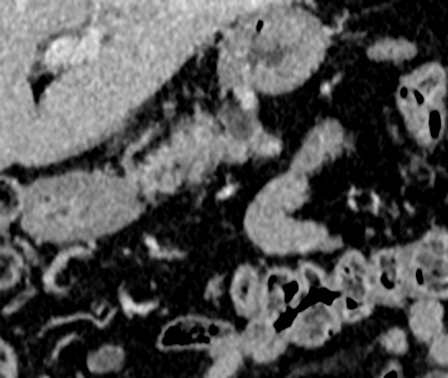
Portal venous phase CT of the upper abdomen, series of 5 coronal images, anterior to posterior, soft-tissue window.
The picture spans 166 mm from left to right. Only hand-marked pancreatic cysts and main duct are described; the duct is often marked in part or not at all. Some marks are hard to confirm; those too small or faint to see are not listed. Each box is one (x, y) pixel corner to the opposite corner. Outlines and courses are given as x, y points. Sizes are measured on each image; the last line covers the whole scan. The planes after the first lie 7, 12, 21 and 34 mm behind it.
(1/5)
A cyst is seen in the pancreas; it measures about 12 by 9 mm here. Position of the cyst: (226, 108) to (251, 139).
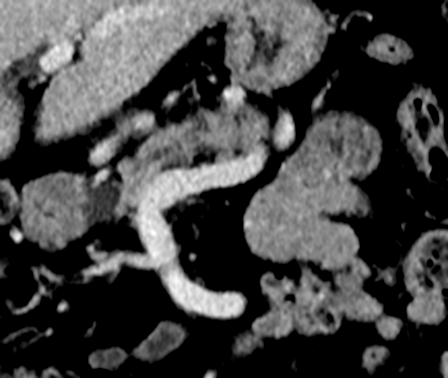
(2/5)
This plane shows two cysts in the pancreas. From left to right on the picture: The first measures about 1.7 x 1.1 cm. The second is about 6 by 4 mm. The first measures about 10 HU. The main duct is cut in two separate segments on this plane, about 3 mm in caliber. First cyst: (82, 182) to (119, 221). Second cyst: (194, 113) to (206, 127). The first duct segment runs through 155,156 168,149. Second duct segment: (238, 144).
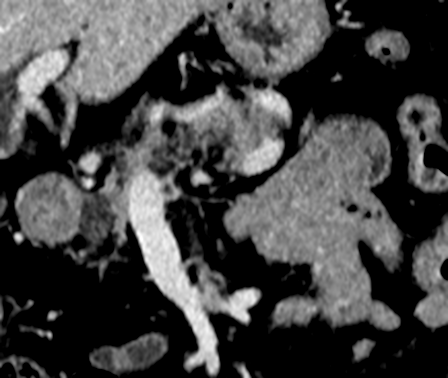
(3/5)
This plane shows a cyst in the pancreas, about 2.3 x 1.4 cm. The main pancreatic duct is cut across, about 4 mm in diameter. Position of the cyst: (80, 193) to (115, 253). Position of the main duct: (121, 171).
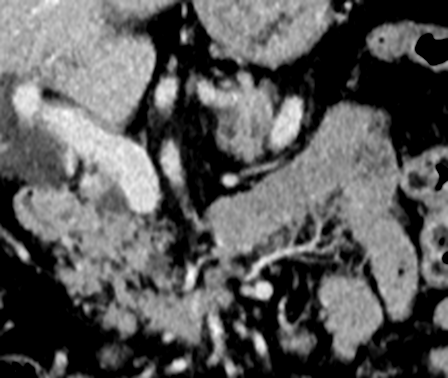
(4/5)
There is a pancreatic cyst, measuring about 10 by 8 mm on this plane. Its attenuation is about 15 HU. The main duct crosses this plane, about 7 mm in caliber. Position of the cyst: (145, 251) to (168, 277). Main duct at (112, 201).
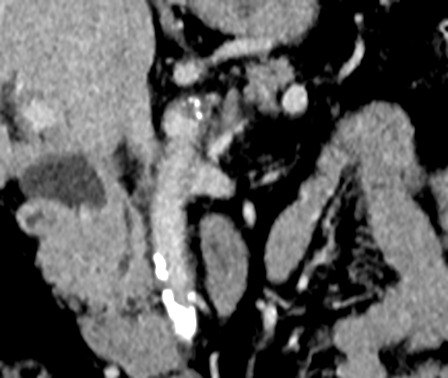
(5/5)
This plane does not pass through a cyst. The main duct is cut in two separate segments on this plane, about 5 mm in caliber. First duct segment: (126, 213). Position of the second duct segment: (123, 264).
IMPRESSION: Four cystic lesions of the pancreas, the largest 31 mm. Main pancreatic duct up to about 7 mm.